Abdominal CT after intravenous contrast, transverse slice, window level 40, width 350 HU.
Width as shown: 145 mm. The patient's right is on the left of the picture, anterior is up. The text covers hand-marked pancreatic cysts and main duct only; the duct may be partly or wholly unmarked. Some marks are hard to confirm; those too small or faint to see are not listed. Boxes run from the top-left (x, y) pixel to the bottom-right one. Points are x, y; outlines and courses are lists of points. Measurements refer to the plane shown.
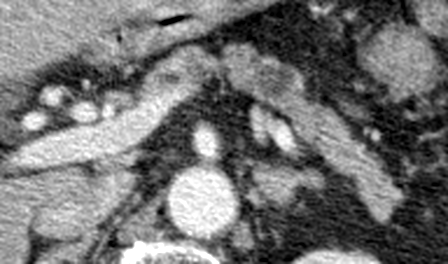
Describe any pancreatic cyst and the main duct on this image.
A cyst is seen in the pancreas; it measures about 1.2 x 1.0 cm here. It measures about 0 HU. The main duct crosses this plane, about 3 mm in caliber. Cyst at (260, 67) to (292, 98). Main duct at (169, 77).